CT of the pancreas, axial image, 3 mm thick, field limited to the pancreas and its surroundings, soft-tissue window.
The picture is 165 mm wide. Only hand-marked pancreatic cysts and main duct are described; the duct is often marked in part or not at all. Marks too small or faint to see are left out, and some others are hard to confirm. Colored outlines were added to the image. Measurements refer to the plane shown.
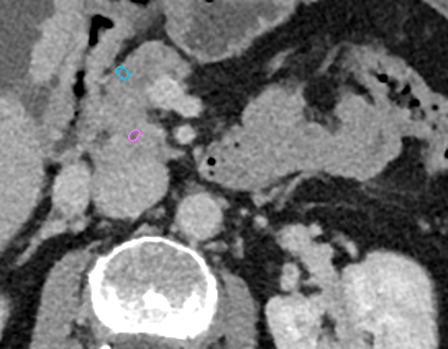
On this image: The blue outline marks a pancreatic cyst. The pink outline marks the main pancreatic duct. A cystic lesion is seen in the pancreas; it measures about 4 mm here. The main pancreatic duct is cut across, about 3 mm wide.
Impression: Cystic lesion in the pancreas. Main pancreatic duct up to about 3 mm in this view.